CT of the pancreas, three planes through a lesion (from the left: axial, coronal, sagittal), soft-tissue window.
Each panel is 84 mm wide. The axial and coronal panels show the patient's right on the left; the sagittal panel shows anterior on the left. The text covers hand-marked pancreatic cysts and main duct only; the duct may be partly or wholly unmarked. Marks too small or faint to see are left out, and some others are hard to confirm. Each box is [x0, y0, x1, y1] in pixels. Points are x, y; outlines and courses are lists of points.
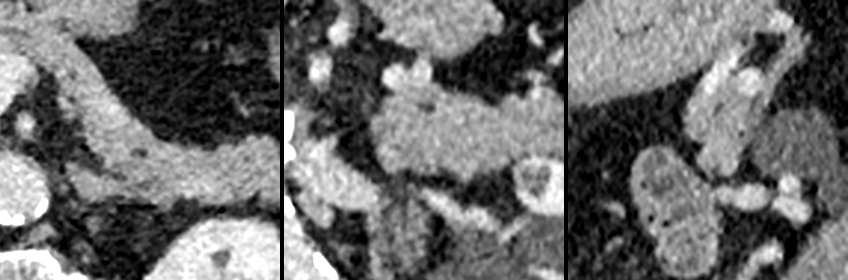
FINDINGS: Pancreatic cyst, seen in three planes. Dimensions on these planes: 5 (transverse) x 3 (AP) x 5 (craniocaudal) mm. The main duct can be seen on the axial panel, about 2 mm in diameter. Cyst on the axial panel: (142, 152). Cyst on the coronal panel: [419, 97, 434, 113]. Cyst on the sagittal panel at (717, 109).
Summary: 5 mm cyst in the pancreas.